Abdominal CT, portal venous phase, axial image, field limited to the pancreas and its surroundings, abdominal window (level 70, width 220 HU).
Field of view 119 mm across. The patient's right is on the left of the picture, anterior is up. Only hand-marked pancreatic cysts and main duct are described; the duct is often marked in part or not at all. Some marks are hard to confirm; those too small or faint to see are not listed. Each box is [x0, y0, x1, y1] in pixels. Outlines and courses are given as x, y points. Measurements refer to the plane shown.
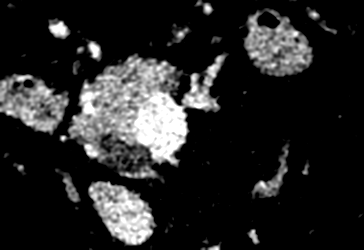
On this image: This slice shows a cyst in the pancreas, about 19 x 11 mm. It measures about 10 HU. The edge of the cyst runs through 106,133 111,133 121,141 130,144 139,144 148,148 152,156 151,162 135,172 112,171 105,164 104,154 98,146 101,136.
Impression: 19 mm cyst in the pancreas.